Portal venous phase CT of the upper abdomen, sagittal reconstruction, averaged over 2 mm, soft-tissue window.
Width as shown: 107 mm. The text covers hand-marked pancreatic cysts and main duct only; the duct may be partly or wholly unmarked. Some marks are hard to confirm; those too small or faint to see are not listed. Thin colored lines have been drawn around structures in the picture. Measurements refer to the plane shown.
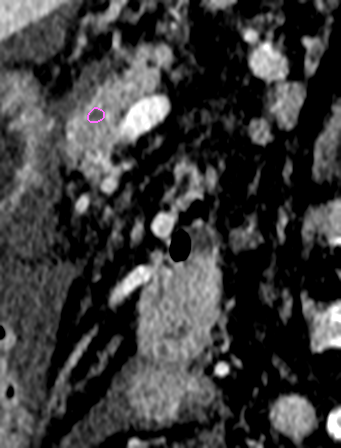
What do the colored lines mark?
The structure outlined in pink is the main pancreatic duct. This plane does not pass through a cyst. The main pancreatic duct is cut across, about 3 mm in caliber.